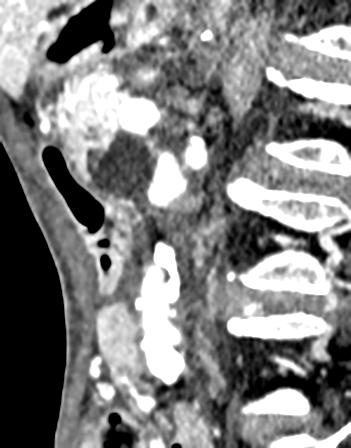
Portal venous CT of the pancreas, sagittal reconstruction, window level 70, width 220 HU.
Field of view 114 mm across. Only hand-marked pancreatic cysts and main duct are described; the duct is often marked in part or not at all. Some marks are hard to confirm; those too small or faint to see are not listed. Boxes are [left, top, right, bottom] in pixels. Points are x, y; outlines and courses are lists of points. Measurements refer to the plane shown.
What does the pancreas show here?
Pancreatic cystic lesion, about 27 x 22 mm in this plane. It measures about 20 HU. The distance from it to the main pancreatic duct is about 4 mm. The main pancreatic duct is cut across, about 2 mm in diameter. Outline of the cyst: 122,130 130,133 142,142 155,160 152,178 147,189 147,200 142,209 140,209 130,198 123,194 117,191 108,191 94,185 87,169 88,151 90,149 95,149 100,153 105,152 116,135. Position of the main duct: (93, 133).